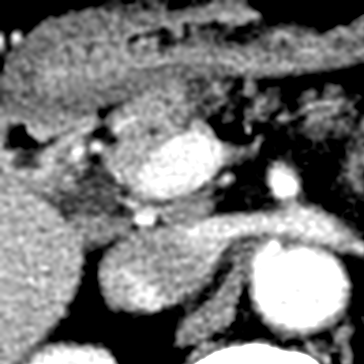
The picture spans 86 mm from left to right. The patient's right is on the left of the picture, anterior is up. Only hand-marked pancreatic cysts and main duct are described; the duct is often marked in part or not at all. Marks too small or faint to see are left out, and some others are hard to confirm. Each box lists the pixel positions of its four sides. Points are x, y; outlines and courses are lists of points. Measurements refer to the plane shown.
Abdominal CT after intravenous contrast, axial image, 3 mm slab, field limited to the pancreas and its surroundings, window level 70, width 220 HU.
A cyst is seen in the pancreas; it measures about 4 mm here. The main pancreatic duct is cut across, about 2 mm in caliber. Cyst: (199, 85). Position of the main duct: (153, 130).